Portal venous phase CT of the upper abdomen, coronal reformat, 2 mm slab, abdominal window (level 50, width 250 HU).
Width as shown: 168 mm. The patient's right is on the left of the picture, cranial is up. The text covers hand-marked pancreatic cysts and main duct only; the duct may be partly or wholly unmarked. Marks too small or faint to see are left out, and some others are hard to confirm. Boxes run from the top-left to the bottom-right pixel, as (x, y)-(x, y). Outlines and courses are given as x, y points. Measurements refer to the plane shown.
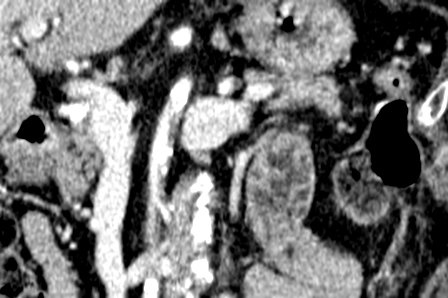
- Main duct: The main pancreatic duct meets this plane in two places, 2 to 4 mm in diameter.
- Position: Position of the first duct segment: (77, 153). Second duct segment: (325, 87).
- Impression: Main pancreatic duct up to about 4 mm in this view.